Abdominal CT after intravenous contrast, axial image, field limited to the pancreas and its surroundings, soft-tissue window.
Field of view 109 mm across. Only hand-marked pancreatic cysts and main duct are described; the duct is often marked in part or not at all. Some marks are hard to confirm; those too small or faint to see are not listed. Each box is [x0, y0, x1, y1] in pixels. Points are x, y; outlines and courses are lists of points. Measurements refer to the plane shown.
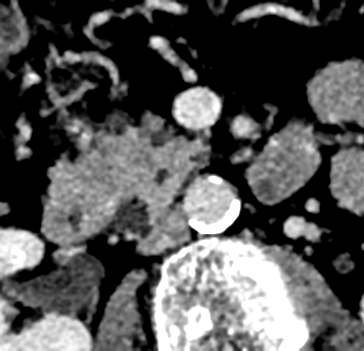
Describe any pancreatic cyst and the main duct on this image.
There is a pancreatic cyst, measuring about 7 mm on this slice. The main duct crosses this plane, about 4 mm wide. Cyst at [108, 112, 129, 133]. Position of the main duct: (161, 175).